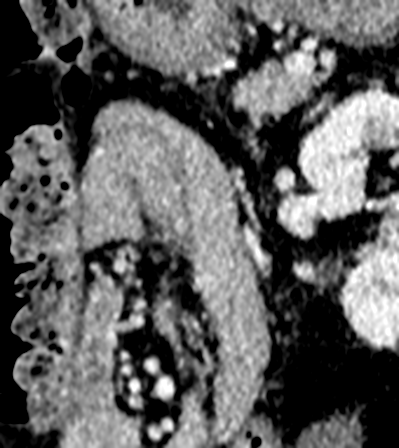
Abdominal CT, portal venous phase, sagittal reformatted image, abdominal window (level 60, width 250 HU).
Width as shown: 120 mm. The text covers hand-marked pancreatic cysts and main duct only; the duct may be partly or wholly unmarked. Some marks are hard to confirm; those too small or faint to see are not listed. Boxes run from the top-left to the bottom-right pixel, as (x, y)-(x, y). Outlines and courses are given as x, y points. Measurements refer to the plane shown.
Description: This plane does not pass through a cyst. The main pancreatic duct is cut across, about 2 mm wide. Position of the main duct: (271, 91).
Conclusion: Main pancreatic duct up to about 2 mm in this view.